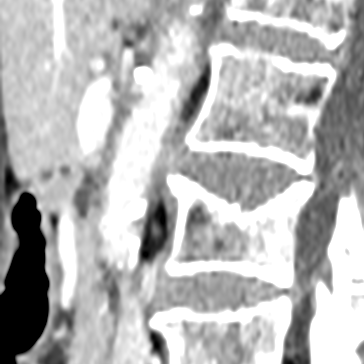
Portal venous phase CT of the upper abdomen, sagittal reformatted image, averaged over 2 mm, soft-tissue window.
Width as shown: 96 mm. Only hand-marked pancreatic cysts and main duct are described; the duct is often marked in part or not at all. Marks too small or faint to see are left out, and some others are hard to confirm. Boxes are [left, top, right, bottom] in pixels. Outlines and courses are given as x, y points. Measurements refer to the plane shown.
On this image: There is a pancreatic cystic lesion, measuring about 14 x 5 mm on this plane. It lies about 3 mm from the main duct. The main duct crosses this plane, about 2 mm in diameter. Outline of the cyst: 84,169 95,174 96,188 87,213 81,221 77,216 74,196 82,182. Main duct: (65, 170).
IMPRESSION: Pancreatic cystic lesion, up to 14 mm. Main pancreatic duct up to about 2 mm in this view.